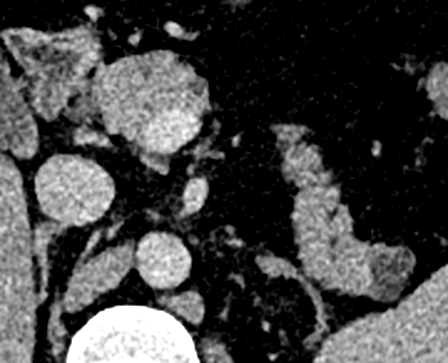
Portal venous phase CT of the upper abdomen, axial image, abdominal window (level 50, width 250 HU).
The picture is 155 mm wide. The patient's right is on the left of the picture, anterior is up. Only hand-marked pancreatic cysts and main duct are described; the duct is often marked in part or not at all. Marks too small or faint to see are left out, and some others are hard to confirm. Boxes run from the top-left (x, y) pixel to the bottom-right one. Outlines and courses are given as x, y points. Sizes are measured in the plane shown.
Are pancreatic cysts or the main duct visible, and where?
Two pancreatic cysts are seen on this slice. From left to right on the picture: The first measures about 6 mm. The second measures about 19 x 14 mm. The attenuation of the second is about 5 HU. Position of the first cyst: (188, 80) to (205, 96). Outline of the second cyst: 400,250 406,250 410,253 412,266 402,275 403,284 397,296 392,299 381,299 371,290 370,261 377,255 392,255.